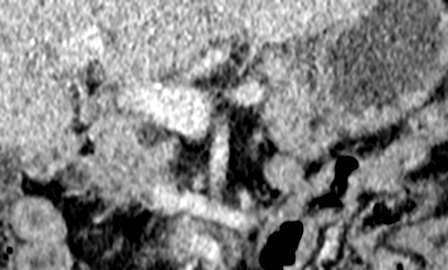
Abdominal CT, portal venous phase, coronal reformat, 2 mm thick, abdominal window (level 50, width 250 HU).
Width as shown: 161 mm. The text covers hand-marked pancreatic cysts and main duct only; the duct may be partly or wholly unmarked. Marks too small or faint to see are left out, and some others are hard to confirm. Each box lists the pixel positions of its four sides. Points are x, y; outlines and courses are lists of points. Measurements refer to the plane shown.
- Cysts: This plane shows a cyst in the pancreas, about 13 by 8 mm.
- Measurements: Its attenuation is about 20 HU; the surrounding tissue measures about 100 HU.
- Position: Position of the cyst: left=138, top=122, right=171, bottom=146.
- Impression: Cyst in the pancreas.